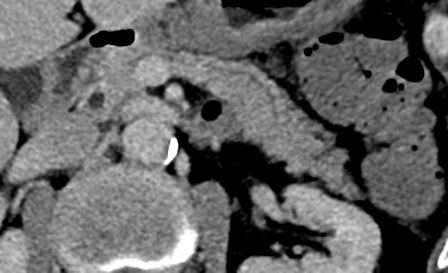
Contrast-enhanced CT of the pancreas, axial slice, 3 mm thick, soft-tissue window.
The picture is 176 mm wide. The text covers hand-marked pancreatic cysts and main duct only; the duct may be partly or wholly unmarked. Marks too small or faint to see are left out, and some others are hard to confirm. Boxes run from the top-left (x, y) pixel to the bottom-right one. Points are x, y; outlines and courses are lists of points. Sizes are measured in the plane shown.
- Cysts: This slice does not pass through a cyst.
- Main duct: The main pancreatic duct meets this plane in two places, about 3 mm in diameter.
- Position: Course of the first duct segment: 132,63 143,55. The second duct segment runs through 252,77 268,91 274,113.
- Impression: Main duct up to about 3 mm wide where seen.